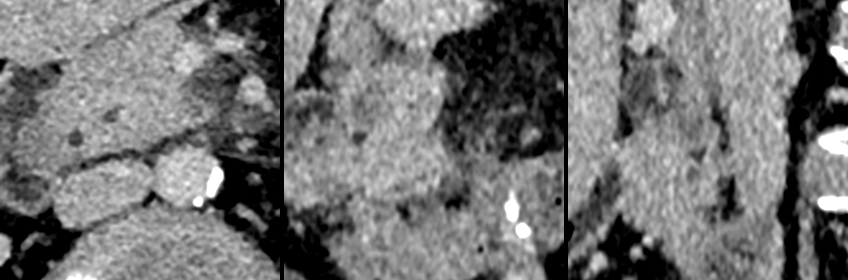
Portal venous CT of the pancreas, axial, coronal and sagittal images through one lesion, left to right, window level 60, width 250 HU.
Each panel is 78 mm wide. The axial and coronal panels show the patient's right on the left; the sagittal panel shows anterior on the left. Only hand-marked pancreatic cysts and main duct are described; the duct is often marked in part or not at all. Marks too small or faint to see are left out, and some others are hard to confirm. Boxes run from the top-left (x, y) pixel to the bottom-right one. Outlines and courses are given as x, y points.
{"lesion": "Pancreatic cyst, seen in three planes. Here it spans about 4 mm from side to side, 4 mm from front to back and 3 mm from top to bottom.", "main duct": "The main pancreatic duct is visible on the axial and sagittal panels, about 3 mm in diameter.", "position": "Cyst on the axial panel at (75, 139). Cyst on the coronal panel at (359, 136). Cyst on the sagittal panel: (698, 154).", "impression": "Pancreatic cyst, up to 4 mm."}